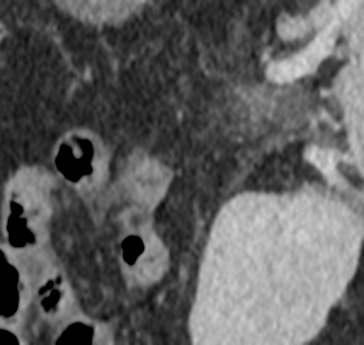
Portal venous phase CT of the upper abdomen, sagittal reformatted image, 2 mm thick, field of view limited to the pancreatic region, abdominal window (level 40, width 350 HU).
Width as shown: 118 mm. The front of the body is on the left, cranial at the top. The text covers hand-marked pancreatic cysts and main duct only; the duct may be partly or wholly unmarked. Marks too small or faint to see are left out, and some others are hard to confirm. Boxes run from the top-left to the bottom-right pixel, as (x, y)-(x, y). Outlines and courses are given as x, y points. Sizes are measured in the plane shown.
- Cysts: This plane shows a cyst in the pancreas, about 17 by 12 mm.
- Measurements: It measures about 5 HU.
- Position: The edge of the cyst runs through (294, 84) (300, 85) (305, 90) (311, 101) (311, 107) (304, 118) (304, 123) (295, 131) (286, 133) (275, 116) (274, 110) (278, 96) (284, 94).
- Impression: Pancreatic cyst, up to 17 mm.